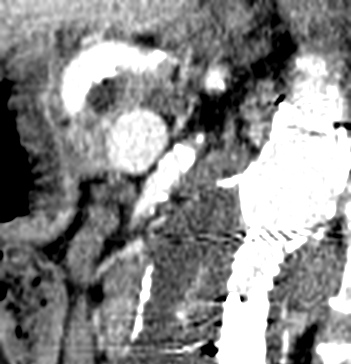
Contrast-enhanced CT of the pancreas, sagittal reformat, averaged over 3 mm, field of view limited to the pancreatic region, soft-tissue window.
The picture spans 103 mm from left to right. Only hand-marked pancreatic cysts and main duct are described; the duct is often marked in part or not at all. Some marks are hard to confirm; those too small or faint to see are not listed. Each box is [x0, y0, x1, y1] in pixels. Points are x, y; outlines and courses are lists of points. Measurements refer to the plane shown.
FINDINGS: Pancreatic cystic lesion, about 12 x 8 mm in this plane. Cyst at [88, 79, 119, 115].
Conclusion: Cystic lesion in the pancreas.